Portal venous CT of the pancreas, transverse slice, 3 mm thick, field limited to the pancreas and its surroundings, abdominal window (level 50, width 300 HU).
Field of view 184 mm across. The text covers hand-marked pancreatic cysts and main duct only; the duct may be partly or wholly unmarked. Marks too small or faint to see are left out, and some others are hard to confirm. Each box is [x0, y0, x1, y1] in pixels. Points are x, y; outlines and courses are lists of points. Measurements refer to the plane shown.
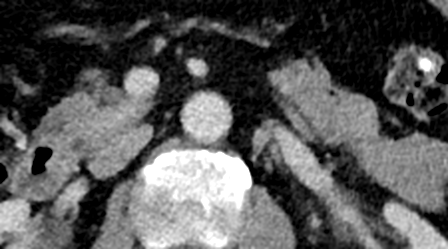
Findings: The main duct crosses this plane, about 5 mm wide. Position of the main duct: (77, 144).
Summary: Main pancreatic duct up to about 5 mm in this view.